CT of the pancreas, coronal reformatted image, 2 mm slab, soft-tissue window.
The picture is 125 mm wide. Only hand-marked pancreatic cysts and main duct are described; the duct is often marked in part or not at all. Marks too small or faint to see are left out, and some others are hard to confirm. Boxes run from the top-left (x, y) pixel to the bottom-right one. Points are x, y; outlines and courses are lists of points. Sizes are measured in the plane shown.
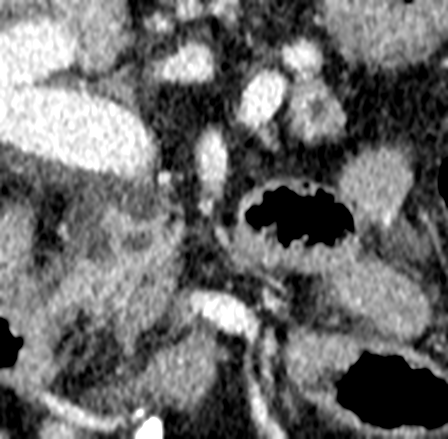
- Cysts: This plane shows four cystic areas. From left to right on the picture: The first is about 8 x 5 mm. The second measures about 16 by 10 mm. The third is about 8 x 6 mm. The fourth is about 6 by 3 mm. The first, second and third belong to a single lesion that the plane cuts more than once.
- Measurements: The second measures about 20 HU.
- Position: First area: (41, 271) to (65, 291). Position of the second area: (66, 219) to (112, 262). Position of the third area: (121, 232) to (150, 255). Fourth area: (311, 97) to (322, 118).
- Impression: Two pancreatic cysts in this view.